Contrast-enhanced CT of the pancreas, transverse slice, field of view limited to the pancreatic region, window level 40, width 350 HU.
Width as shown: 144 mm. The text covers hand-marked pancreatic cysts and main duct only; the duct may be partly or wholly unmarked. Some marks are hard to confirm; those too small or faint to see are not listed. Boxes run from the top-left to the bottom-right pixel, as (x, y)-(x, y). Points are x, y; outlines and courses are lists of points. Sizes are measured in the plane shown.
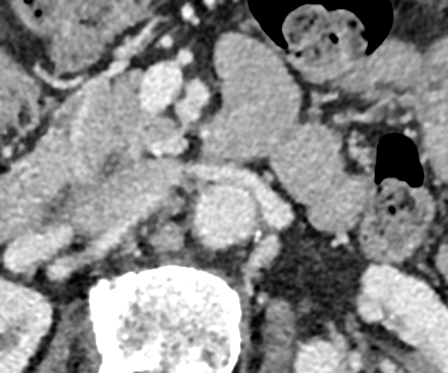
{"cysts": "No pancreatic cyst is seen on this slice.", "main duct": "The main pancreatic duct is cut across, about 3 mm in caliber.", "position": "Main duct: (117, 129).", "impression": "Main pancreatic duct up to about 3 mm in this view."}